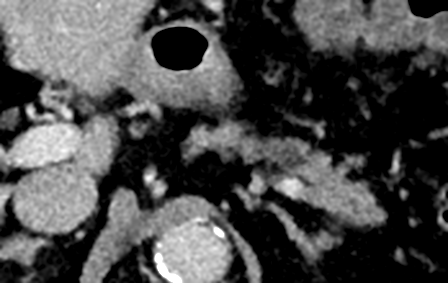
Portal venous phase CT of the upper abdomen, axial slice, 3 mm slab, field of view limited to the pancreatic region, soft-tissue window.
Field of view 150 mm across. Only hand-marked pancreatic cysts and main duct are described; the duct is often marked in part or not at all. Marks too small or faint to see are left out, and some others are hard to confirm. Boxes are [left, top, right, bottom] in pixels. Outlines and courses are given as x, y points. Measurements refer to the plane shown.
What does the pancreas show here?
Pancreatic cyst, about 10 by 7 mm in this plane. The edge of the cyst runs through 286,147 297,149 305,158 305,163 295,167 287,167 283,165 278,158 278,153.